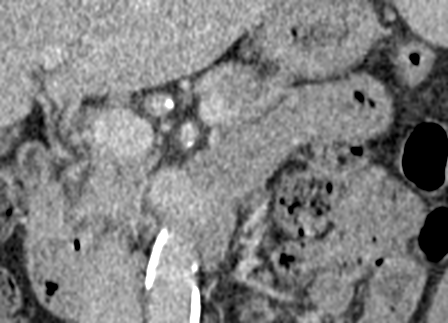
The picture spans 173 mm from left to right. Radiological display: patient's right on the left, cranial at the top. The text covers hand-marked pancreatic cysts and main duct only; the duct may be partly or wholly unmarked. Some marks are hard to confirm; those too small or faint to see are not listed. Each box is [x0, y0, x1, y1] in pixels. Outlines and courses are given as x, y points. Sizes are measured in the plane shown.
Abdominal CT after intravenous contrast, coronal reformatted image, field limited to the pancreas and its surroundings, window level 40, width 350 HU.
This plane does not pass through a cyst. The main duct is cut in two separate segments on this plane, about 3 mm in diameter. First duct segment: (118, 171). Position of the second duct segment: (257, 95).